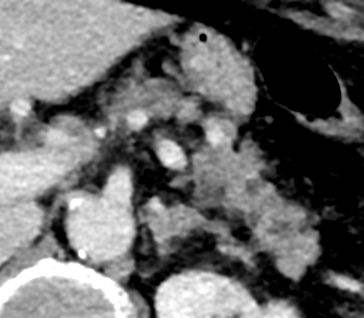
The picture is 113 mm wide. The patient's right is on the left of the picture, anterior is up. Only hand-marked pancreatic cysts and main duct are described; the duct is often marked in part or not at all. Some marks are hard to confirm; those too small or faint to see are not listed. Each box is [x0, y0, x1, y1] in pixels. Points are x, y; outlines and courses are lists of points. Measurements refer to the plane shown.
CT of the pancreas, axial image, averaged over 3 mm, field limited to the pancreas and its surroundings, soft-tissue window.
Description: There are two pancreatic cysts in view. They are listed from left to right on the picture. The first measures about 5 mm. The second measures about 7 by 4 mm. First cyst: (251, 185). Position of the second cyst: [269, 222, 289, 233].
Impression: Two pancreatic cysts in this view.